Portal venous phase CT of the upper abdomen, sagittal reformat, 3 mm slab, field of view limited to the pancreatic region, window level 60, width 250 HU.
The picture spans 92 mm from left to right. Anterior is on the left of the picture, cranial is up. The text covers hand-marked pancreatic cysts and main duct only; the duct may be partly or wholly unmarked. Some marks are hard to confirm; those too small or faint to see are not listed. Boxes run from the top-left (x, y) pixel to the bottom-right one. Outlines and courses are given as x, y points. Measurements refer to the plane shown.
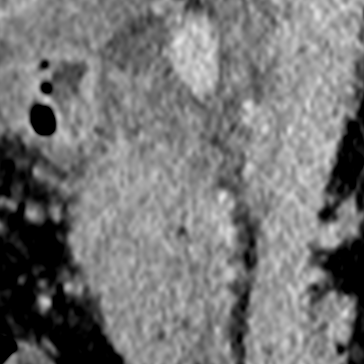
There is a pancreatic cystic lesion, measuring about 6 by 3 mm on this plane. Cyst: (176, 216) to (186, 237).